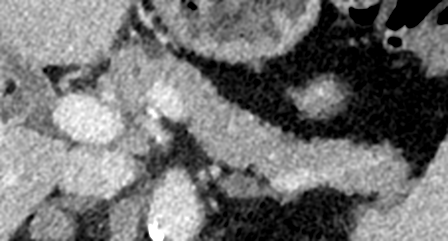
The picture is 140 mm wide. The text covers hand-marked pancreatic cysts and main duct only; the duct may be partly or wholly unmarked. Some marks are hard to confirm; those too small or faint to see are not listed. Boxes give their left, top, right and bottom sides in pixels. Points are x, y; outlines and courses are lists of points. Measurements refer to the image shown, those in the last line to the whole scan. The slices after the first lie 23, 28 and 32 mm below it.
Portal venous CT of the pancreas, series of 4 axial images, cranial to caudal, soft-tissue window.
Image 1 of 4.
There are two pancreatic cysts in view. From left to right on the picture: The first measures about 3 mm. The second measures about 7 x 6 mm. First cyst at (135, 71). Second cyst at left=143, top=40, right=163, bottom=61.
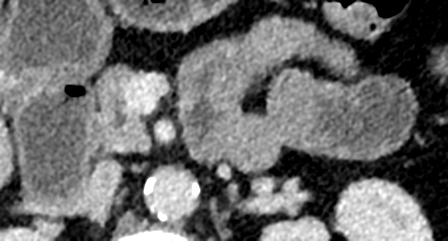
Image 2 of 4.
There is a pancreatic cyst, measuring about 8 x 4 mm on this slice. Outline of the cyst: (117, 100) (124, 102) (121, 111) (126, 119) (121, 125) (115, 125) (113, 123) (115, 117) (114, 103).
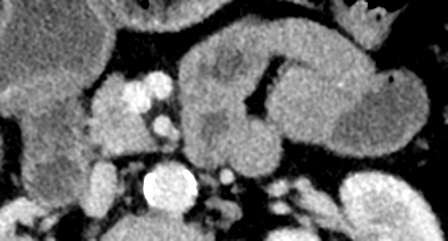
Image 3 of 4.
This slice does not pass through a cyst. The main pancreatic duct is cut across, about 2 mm wide. Main duct at (112, 111).
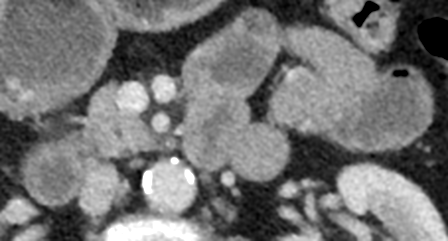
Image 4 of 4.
This slice does not pass through a cyst. The main pancreatic duct is cut across, about 3 mm wide. Main duct at (117, 132).
Impression: Three cystic lesions of the pancreas, the largest 9 mm.